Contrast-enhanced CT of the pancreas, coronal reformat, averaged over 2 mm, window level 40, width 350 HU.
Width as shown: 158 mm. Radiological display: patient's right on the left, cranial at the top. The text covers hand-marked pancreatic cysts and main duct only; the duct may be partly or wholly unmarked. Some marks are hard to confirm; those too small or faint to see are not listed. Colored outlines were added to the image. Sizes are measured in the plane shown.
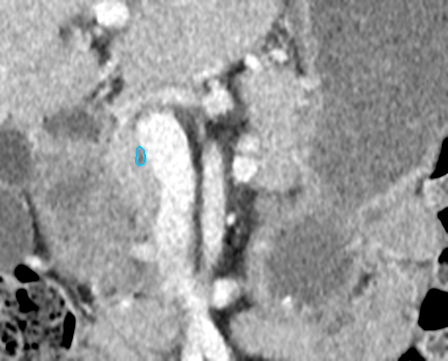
FINDINGS: The blue outline marks the main pancreatic duct. This plane does not pass through a cyst. The main duct crosses this plane, about 3 mm in diameter.
Summary: Main pancreatic duct up to about 3 mm in this view.